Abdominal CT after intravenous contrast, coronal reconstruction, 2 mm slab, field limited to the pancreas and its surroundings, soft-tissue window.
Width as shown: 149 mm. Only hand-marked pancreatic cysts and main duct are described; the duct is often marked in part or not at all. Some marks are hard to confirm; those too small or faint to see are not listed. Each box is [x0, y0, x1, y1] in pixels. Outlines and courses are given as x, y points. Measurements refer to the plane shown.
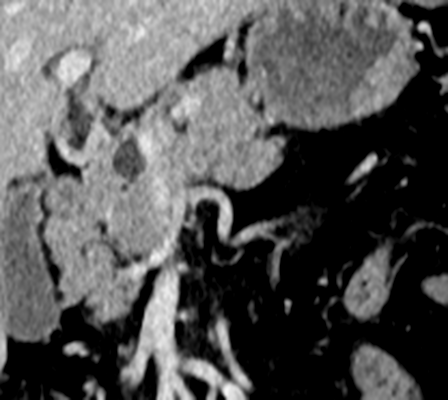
Description: A cystic lesion is seen in the pancreas; it measures about 1.4 x 1.1 cm here. It measures about 15 HU. The main duct crosses this plane, about 2 mm in diameter. Outline of the cyst: 130,136 135,139 142,153 144,158 144,166 138,174 133,176 125,176 114,170 112,160 119,146. Position of the main duct: (124, 187).
IMPRESSION: Pancreatic cystic lesion. Main duct up to about 2 mm wide where seen.